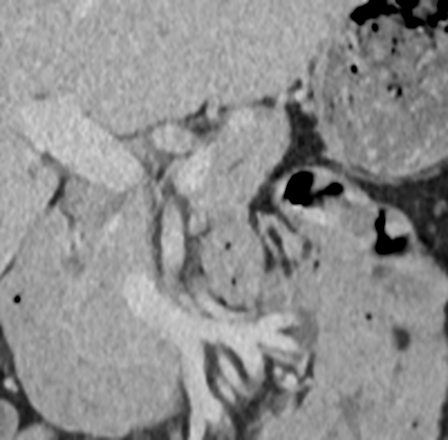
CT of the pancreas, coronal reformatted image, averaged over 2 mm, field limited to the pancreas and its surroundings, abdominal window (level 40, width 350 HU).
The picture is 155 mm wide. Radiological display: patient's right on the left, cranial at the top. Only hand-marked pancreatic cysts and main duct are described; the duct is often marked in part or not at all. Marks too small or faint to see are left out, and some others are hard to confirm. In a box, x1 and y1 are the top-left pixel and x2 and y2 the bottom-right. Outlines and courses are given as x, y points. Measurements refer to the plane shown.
{"main duct": "The main pancreatic duct runs in this plane for about 9 mm, about 2 mm in caliber.", "position": "The main duct runs through 231,169 242,158.", "impression": "Main duct up to about 2 mm wide where seen."}